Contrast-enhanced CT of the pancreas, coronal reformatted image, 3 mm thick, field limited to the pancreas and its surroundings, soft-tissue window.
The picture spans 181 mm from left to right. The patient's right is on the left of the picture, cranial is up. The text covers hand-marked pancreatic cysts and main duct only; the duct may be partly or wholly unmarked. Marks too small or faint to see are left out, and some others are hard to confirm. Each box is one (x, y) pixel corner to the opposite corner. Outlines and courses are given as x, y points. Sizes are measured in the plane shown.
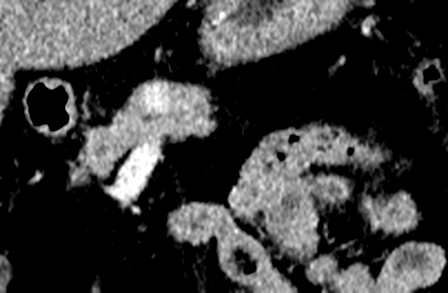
Description: This plane does not pass through a cyst. The main duct is cut in two separate segments on this plane, about 4 mm in diameter. First duct segment: (147, 118). Position of the second duct segment: (158, 116).
Conclusion: Main pancreatic duct up to about 4 mm in this view.